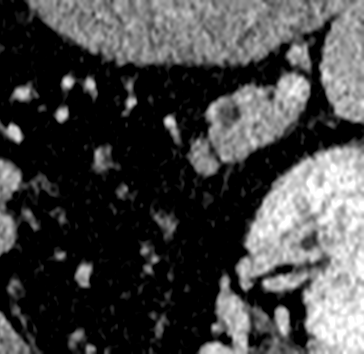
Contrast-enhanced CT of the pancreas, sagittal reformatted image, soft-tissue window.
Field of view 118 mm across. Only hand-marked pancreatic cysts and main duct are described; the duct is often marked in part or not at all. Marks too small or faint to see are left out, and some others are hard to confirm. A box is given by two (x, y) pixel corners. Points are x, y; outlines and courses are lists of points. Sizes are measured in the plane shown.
A cystic lesion is seen in the pancreas; it measures about 9 x 8 mm here. Its attenuation is about 0 HU. Position of the cyst: (218, 99)-(242, 126).